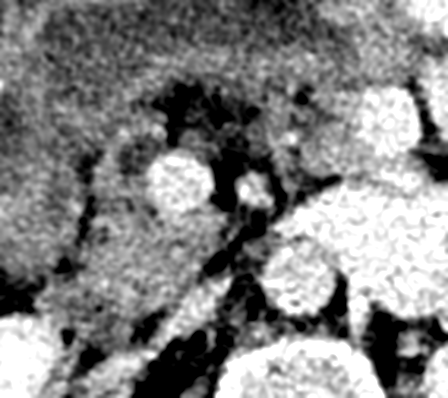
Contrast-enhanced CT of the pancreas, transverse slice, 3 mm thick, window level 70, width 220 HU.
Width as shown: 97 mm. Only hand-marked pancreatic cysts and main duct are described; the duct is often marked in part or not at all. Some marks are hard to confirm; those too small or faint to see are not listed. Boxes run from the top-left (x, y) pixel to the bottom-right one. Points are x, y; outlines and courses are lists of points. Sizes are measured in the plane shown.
Pancreatic cystic lesion, about 11 x 7 mm in this plane. Its attenuation is about 15 HU. Position of the cyst: (118, 135) to (156, 179).